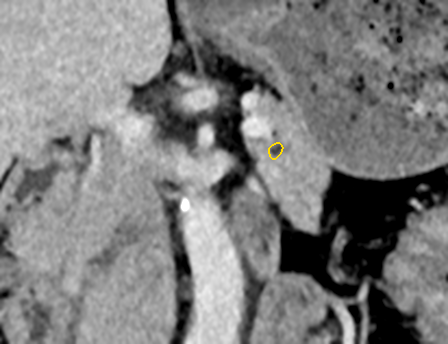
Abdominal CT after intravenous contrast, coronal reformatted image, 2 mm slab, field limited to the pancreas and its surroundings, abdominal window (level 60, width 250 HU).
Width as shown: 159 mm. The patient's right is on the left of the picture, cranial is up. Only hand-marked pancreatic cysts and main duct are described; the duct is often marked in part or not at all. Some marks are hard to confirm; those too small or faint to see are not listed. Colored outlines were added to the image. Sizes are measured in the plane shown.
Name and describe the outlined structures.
The structure outlined in yellow is a cystic lesion of the pancreas. This plane shows a cystic lesion in the pancreas, about 6 by 4 mm.